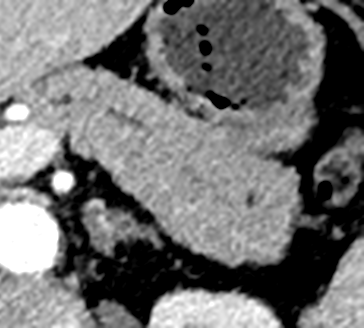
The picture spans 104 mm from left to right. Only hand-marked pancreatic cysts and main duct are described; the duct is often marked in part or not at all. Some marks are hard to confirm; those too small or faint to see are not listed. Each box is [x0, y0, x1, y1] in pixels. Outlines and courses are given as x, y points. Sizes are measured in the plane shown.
Portal venous phase CT of the upper abdomen, axial image, field limited to the pancreas and its surroundings, abdominal window (level 60, width 250 HU).
This slice shows a cyst in the pancreas, about 4 mm. The main pancreatic duct meets this plane in three places, about 3 mm in diameter. Position of the cyst: (250, 199). First duct segment: (63, 101). The second duct segment runs through 112,112 148,131. The third duct segment runs through 184,168 196,180.